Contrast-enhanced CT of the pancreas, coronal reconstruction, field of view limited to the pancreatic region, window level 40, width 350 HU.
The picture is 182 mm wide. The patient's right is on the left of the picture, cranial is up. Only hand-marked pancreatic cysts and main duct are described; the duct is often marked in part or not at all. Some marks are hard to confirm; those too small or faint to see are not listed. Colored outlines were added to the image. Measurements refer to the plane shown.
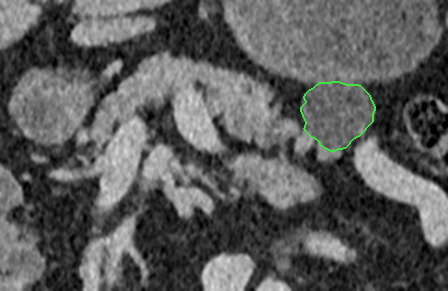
FINDINGS: The green outline marks a pancreatic cyst. There is a pancreatic cystic lesion, measuring about 29 by 27 mm on this plane. Its attenuation is about 5 HU.
Conclusion: Cystic lesion in the pancreas.